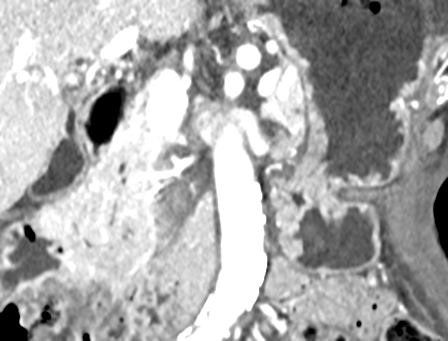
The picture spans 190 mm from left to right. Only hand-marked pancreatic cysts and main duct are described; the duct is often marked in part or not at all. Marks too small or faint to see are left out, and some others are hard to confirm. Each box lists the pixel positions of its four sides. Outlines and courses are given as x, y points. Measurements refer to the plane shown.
Contrast-enhanced CT of the pancreas, coronal reconstruction, averaged over 2 mm, soft-tissue window.
Description: Pancreatic cyst, about 11 by 8 mm in this plane. The main pancreatic duct meets this plane in two places, about 2 mm in diameter. Cyst: left=258, top=120, right=279, bottom=141. First duct segment: (122, 167). Second duct segment: (297, 110).
Conclusion: Cyst in the pancreas. Main duct up to about 2 mm wide where seen.